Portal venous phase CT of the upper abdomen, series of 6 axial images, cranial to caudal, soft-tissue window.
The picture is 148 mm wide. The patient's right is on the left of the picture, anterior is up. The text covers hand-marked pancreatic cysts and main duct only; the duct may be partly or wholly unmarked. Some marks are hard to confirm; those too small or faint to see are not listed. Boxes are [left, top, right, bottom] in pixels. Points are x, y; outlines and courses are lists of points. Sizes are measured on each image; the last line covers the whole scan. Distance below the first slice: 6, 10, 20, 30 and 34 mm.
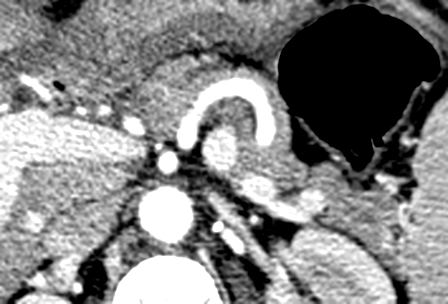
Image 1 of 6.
This slice shows a cystic lesion in the pancreas, about 3 mm. It lies less than 1 mm from the main pancreatic duct on this image. The main duct is cut in two separate segments on this slice, about 3 mm wide. Cyst at (203, 68). First duct segment: (192, 73). Second duct segment: (215, 67).
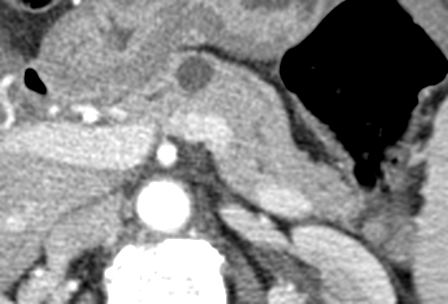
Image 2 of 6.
Pancreatic cystic lesion, about 1.3 x 1.2 cm in this plane. The main duct is cut in four separate segments on this slice, about 3 mm in diameter. Position of the cyst: [175, 56, 213, 94]. Position of the first duct segment: (157, 95). The second duct segment runs through 246,80 265,101 263,117. Third duct segment at (259, 136). Fourth duct segment at (262, 167).
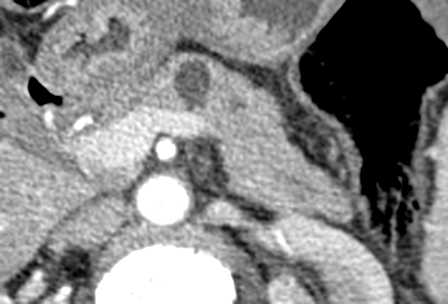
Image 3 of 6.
Pancreatic cystic lesion, about 17 by 12 mm in this plane. The main duct is cut in three separate segments on this slice, about 3 mm wide. Cyst: [174, 60, 209, 109]. First duct segment at (134, 101). Second duct segment: (278, 175). Position of the third duct segment: (291, 180).
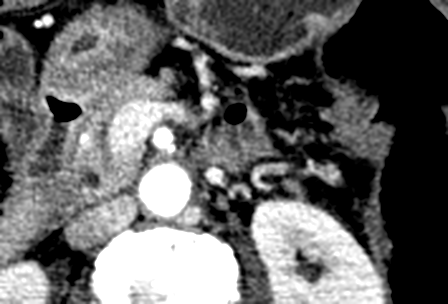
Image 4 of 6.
This slice does not pass through a cyst. The main duct can be followed for about 12 mm on this slice, about 3 mm wide. Course of the main duct: 103,151 104,125.
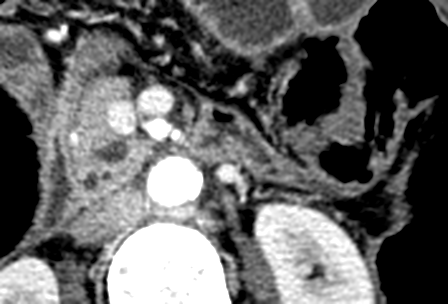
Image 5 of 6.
A cystic lesion is seen in the pancreas; it measures about 12 x 7 mm here. It measures about 15 HU, against about 100 HU in the tissue around it. The main pancreatic duct is cut across, about 3 mm wide. Position of the cyst: [93, 141, 126, 163]. Main duct at (106, 175).
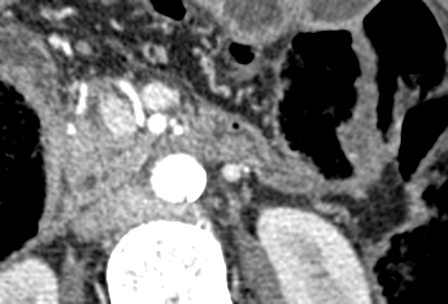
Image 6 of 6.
One pancreatic cystic lesion appears as two separate parts on this slice. From left to right on the picture: The first measures about 4 mm. The second measures about 5 mm. The main pancreatic duct is cut across, about 3 mm in diameter. Position of the first part: (96, 153). Second part: [106, 147, 120, 159]. Main duct at (104, 176).
IMPRESSION: Largest pancreatic cystic lesion up to 23 mm. The main duct measures up to about 3 mm.